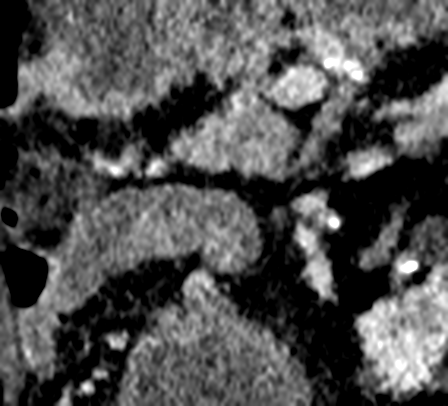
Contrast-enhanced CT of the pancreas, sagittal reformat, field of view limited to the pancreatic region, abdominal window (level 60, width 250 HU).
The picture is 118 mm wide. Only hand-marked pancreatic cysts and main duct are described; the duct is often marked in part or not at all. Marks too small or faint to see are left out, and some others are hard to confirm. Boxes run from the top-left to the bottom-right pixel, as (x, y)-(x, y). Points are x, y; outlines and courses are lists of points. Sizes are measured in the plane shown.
Findings: No pancreatic cyst is seen on this plane. The main pancreatic duct is cut across, about 2 mm wide. Main duct at (244, 137).
Summary: Main duct up to about 2 mm wide where seen.